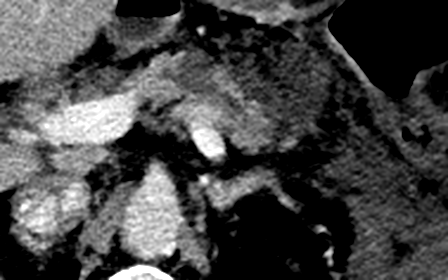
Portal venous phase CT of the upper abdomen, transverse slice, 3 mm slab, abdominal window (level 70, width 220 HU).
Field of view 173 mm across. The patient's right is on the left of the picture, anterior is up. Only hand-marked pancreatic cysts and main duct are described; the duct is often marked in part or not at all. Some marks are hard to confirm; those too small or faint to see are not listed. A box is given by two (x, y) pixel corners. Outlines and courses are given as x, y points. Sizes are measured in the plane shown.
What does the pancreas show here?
This slice shows a cyst in the pancreas, about 20 x 18 mm. Its attenuation is about 30 HU. It comes within 1 mm of the main duct here. The main pancreatic duct meets this plane in three places, 3 to 6 mm in diameter. The edge of the cyst runs through (190, 47) (205, 53) (213, 61) (211, 74) (215, 88) (214, 91) (209, 94) (201, 94) (189, 89) (182, 88) (178, 86) (172, 79) (173, 69) (182, 61) (187, 49). First duct segment: (165, 73). Second duct segment at (228, 98). Third duct segment: (343, 167).